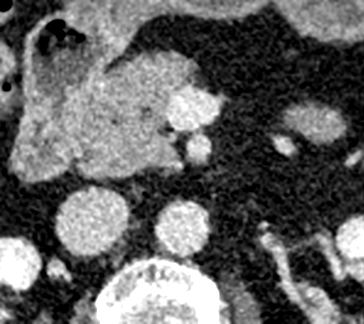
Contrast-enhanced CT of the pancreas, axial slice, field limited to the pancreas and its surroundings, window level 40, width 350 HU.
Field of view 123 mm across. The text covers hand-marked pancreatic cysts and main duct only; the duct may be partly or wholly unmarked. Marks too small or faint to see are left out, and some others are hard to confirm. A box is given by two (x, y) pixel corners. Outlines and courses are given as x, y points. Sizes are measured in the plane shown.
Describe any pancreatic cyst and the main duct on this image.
This slice shows a cystic lesion in the pancreas, about 6 by 4 mm. Position of the cyst: (139, 106)-(152, 120).